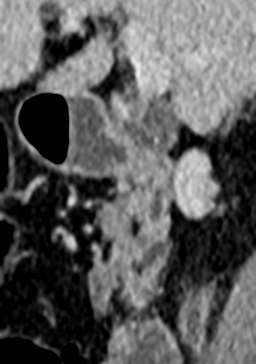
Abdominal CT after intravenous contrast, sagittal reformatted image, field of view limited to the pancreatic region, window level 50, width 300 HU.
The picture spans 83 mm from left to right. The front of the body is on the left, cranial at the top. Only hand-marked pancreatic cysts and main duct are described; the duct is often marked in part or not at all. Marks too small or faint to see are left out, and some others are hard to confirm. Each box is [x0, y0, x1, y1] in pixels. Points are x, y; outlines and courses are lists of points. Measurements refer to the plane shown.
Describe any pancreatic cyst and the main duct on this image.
There is a pancreatic cyst, measuring about 8 by 6 mm on this plane. Cyst: [148, 242, 170, 260].